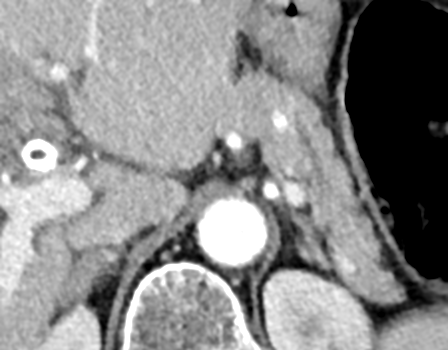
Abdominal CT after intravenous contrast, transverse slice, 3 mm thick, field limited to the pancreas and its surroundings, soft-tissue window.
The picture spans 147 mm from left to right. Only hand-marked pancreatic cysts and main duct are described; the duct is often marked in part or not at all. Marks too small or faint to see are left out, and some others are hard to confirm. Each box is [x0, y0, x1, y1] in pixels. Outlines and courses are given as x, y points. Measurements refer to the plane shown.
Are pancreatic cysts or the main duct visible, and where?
This slice does not pass through a cyst. The main duct is cut in two separate segments on this slice, about 3 mm in caliber. First duct segment at (304, 138). The second duct segment runs through 313,155 321,179.